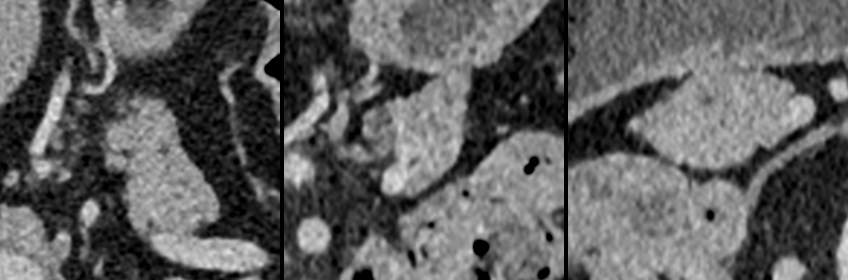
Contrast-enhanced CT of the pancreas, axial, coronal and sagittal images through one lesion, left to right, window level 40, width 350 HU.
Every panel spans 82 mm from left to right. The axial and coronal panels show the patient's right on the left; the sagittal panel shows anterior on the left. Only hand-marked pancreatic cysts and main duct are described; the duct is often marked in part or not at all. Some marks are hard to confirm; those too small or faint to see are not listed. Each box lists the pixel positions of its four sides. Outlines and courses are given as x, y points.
- Lesion: Pancreatic cyst, seen in three planes. Here it spans about 3 mm from side to side, 3 mm from front to back and 4 mm from top to bottom. One further cyst is also in view.
- Position: Cyst on the axial panel: (163, 150). Cyst on the coronal panel at (447, 99). Cyst on the sagittal panel: (706, 100).
- Impression: Pancreatic cyst, up to 4 mm.